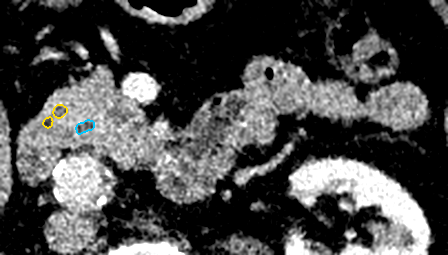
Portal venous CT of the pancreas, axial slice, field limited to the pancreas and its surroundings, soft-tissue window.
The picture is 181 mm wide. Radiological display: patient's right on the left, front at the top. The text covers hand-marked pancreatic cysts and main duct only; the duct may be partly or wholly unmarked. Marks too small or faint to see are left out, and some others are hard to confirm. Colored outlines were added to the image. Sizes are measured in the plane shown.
- Outlines: The yellow outlines mark pancreatic cysts. The blue outline marks the main pancreatic duct.
- Cysts: Two pancreatic cysts are seen on this slice. They are listed from left to right on the picture. The first is about 4 mm. The second measures about 5 mm.
- Measurements: The first lies about 11 mm from the main duct. The distance from the second to the main pancreatic duct is about 7 mm.
- Main duct: The main pancreatic duct is cut across, about 3 mm in diameter.
- Impression: Two pancreatic cysts in this view. Main pancreatic duct up to about 3 mm in this view.